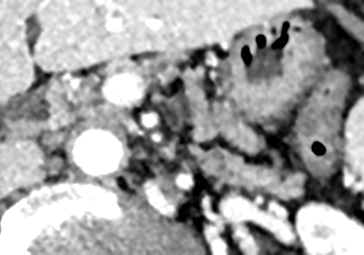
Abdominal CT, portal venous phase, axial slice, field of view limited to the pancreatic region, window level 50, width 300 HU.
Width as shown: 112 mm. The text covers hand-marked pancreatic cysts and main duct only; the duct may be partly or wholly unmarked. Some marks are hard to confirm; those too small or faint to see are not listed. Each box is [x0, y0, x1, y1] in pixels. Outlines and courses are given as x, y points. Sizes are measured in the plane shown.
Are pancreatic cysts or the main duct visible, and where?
Pancreatic cystic lesion, about 8 by 3 mm in this plane. Outline of the cyst: 180,92 187,97 189,102 190,111 189,116 186,118 183,117 181,105 176,98 177,94.